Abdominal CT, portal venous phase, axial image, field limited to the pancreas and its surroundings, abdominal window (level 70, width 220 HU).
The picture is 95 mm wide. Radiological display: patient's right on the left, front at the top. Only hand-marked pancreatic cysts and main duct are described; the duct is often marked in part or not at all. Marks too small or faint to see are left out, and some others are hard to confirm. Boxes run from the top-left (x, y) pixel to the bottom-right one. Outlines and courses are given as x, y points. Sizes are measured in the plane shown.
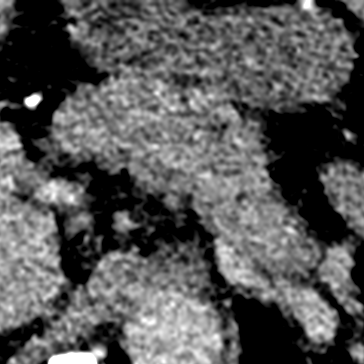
On this image: There is a pancreatic cystic lesion, measuring about 5 mm on this slice. Cyst: (220, 129).
Impression: Cystic lesion in the pancreas.